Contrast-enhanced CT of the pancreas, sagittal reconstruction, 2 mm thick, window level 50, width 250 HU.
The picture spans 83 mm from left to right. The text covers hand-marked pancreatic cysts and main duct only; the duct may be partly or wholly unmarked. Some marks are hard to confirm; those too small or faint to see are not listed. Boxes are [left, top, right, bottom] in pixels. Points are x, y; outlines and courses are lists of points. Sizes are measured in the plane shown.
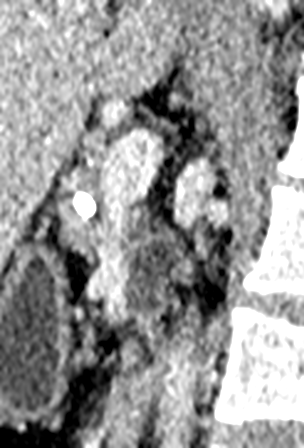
A cyst is seen in the pancreas; it measures about 13 x 11 mm here. Its attenuation is about 10 HU; the surrounding tissue measures about 55 HU. Position of the cyst: [133, 242, 177, 285].